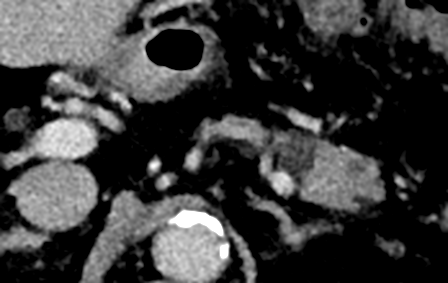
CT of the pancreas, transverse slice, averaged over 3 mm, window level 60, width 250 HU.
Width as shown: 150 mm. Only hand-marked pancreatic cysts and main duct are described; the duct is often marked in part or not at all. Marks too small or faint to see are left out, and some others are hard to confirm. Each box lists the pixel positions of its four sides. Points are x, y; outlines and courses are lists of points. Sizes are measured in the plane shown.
This slice shows two cystic lesions in the pancreas. From left to right on the picture: The first is about 15 by 13 mm. The second measures about 6 x 4 mm. The first measures about 5 HU, against about 45 HU in the tissue around it. First cyst at left=274, top=133, right=314, bottom=177. Second cyst: left=348, top=161, right=364, bottom=173.